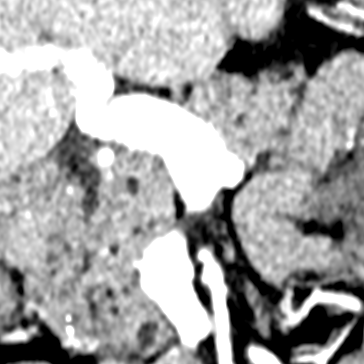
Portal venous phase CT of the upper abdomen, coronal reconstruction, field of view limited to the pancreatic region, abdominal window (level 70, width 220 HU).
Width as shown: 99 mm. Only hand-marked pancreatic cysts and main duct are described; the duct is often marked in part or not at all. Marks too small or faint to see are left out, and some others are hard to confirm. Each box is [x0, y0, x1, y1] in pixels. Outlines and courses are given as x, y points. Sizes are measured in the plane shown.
FINDINGS: This plane shows two cysts in the pancreas. They are listed from left to right on the picture. The first measures about 4 mm. The second measures about 3 mm. The distance from the first to the main pancreatic duct is about 4 mm. The distance from the second to the main pancreatic duct is about 8 mm. The main pancreatic duct meets this plane in three places, 2 to 4 mm in caliber. First cyst at (137, 229). Position of the second cyst: (151, 224). First duct segment at (114, 249). Second duct segment at (132, 184). Third duct segment: (240, 118).
Conclusion: Two cystic lesions of the pancreas on this image. Main pancreatic duct up to about 4 mm in this view.